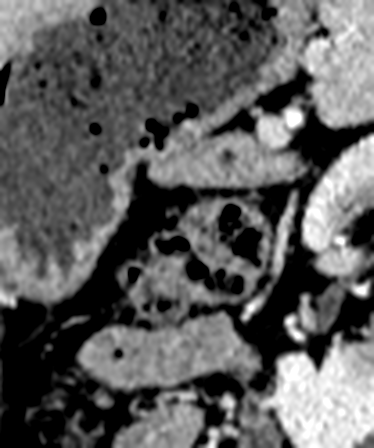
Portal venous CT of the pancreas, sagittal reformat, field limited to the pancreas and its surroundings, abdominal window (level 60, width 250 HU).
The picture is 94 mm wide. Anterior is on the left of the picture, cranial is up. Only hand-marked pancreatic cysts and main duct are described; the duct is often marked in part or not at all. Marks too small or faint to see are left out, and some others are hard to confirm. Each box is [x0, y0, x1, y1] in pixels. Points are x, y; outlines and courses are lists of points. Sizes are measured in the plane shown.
FINDINGS: This plane shows a cystic lesion in the pancreas, about 6 x 4 mm. Position of the cyst: [222, 148, 235, 169].
Impression: 6 mm cystic lesion in the pancreas.